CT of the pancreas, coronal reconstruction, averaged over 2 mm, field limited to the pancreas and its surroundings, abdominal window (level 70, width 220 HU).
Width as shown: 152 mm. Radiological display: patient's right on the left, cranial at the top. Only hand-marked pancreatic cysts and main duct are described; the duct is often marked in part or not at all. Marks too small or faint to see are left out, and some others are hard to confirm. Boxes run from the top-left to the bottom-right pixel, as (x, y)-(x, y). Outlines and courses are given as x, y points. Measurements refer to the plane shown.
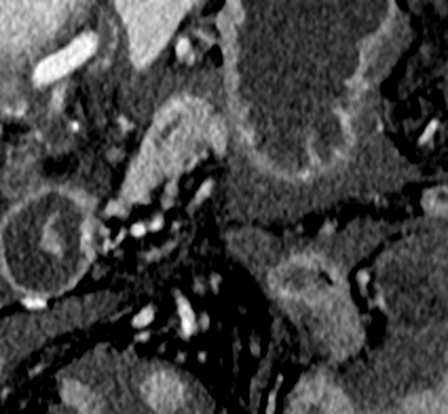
FINDINGS: No pancreatic cyst is seen on this plane. The main duct can be followed for about 14 mm on this plane, about 3 mm in diameter. The main duct runs through (158, 143) (178, 118).
IMPRESSION: Main duct up to about 3 mm wide where seen.